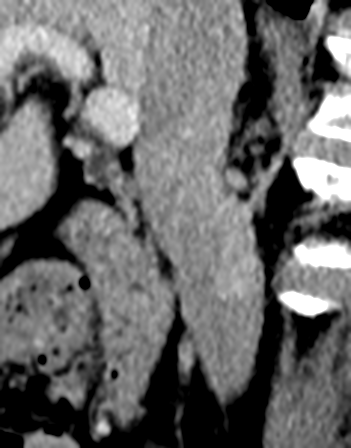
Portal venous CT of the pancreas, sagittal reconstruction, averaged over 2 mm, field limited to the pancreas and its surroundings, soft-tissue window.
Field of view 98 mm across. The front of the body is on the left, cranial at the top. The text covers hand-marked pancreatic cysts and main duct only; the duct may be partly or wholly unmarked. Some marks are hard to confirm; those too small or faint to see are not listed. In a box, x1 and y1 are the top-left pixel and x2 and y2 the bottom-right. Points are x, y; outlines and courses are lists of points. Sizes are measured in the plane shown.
A cyst is seen in the pancreas; it measures about 4 mm here. Cyst at (134, 285).